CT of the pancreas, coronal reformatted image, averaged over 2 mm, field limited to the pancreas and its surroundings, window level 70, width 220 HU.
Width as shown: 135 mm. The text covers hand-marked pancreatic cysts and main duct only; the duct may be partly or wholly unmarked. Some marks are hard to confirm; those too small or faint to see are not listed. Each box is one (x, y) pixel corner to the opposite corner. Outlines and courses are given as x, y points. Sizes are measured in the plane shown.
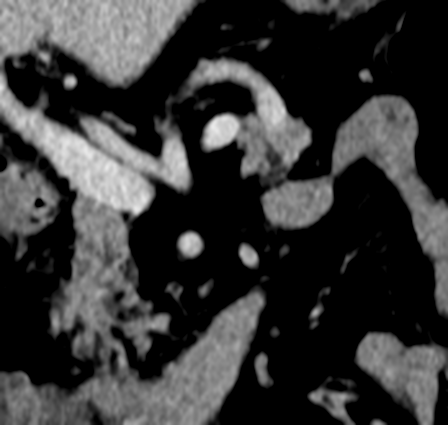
Pancreatic cyst, about 10 x 5 mm in this plane. Outline of the cyst: 268,147 273,148 280,154 284,165 282,171 274,178 271,178 268,175 268,163 265,156.